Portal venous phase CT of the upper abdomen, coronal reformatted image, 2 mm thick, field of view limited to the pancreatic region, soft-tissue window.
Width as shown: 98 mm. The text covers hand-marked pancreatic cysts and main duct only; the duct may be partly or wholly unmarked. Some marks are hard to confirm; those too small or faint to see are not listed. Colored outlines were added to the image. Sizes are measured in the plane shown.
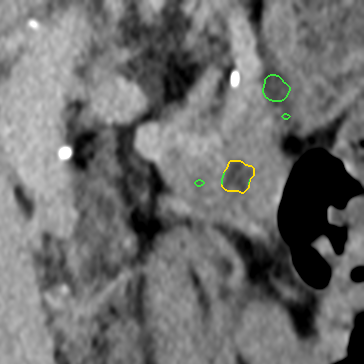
Findings: The green outlines mark pancreatic cysts. The yellow outline marks the main pancreatic duct. This plane shows two cystic lesions in the pancreas. From left to right on the picture: The first measures about 7 by 6 mm. The second is about 7 by 6 mm. The first comes within 1 mm of the main duct here. The main pancreatic duct is cut across, about 4 mm in diameter.
Conclusion: Two pancreatic cysts in this view. Main duct up to about 4 mm wide where seen.